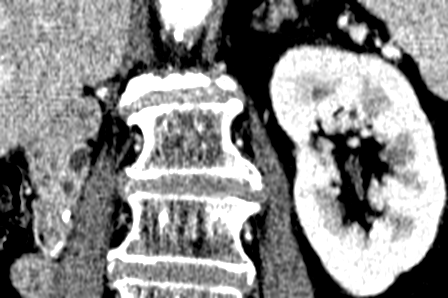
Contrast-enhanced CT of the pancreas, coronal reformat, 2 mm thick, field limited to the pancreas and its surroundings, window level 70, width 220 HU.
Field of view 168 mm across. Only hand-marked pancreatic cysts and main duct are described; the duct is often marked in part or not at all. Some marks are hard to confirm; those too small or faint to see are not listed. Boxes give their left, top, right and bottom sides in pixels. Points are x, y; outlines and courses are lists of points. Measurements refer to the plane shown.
No pancreatic cyst is seen on this plane. The main duct crosses this plane, about 4 mm in caliber. Position of the main duct: (67, 187).